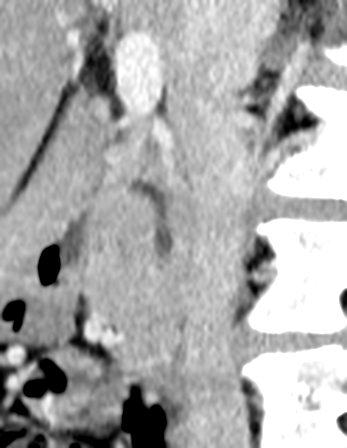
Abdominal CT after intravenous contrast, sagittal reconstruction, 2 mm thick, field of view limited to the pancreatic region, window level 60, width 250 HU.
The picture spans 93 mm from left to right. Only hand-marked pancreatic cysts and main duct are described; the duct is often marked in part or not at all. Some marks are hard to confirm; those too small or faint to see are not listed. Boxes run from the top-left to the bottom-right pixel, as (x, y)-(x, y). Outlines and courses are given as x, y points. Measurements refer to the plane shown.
Findings: The main pancreatic duct is cut across, about 4 mm in caliber. Main duct at (139, 184).
Summary: Main duct up to about 4 mm wide where seen.